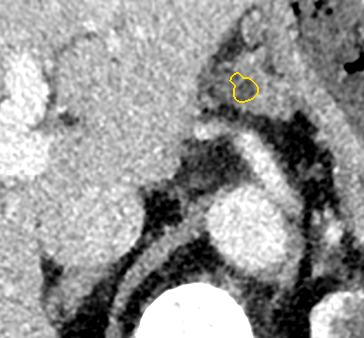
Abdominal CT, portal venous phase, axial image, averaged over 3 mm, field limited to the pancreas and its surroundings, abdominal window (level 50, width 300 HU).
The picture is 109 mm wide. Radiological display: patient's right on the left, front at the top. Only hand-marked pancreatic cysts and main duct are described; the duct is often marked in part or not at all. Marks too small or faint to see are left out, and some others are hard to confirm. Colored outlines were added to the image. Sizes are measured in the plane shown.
{"outlines": "The structure outlined in yellow is a cystic lesion of the pancreas.", "cysts": "There is a pancreatic cystic lesion, measuring about 9 x 7 mm on this slice.", "impression": "Pancreatic cystic lesion."}